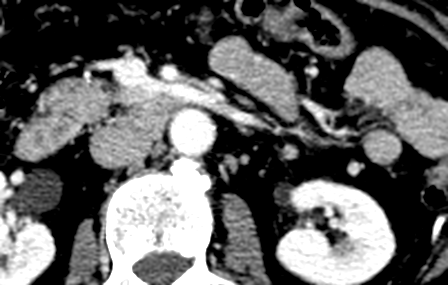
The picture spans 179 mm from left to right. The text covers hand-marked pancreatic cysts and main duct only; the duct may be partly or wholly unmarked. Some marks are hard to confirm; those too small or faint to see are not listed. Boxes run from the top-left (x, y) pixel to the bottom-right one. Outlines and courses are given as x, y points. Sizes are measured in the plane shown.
Contrast-enhanced CT of the pancreas, axial image, averaged over 3 mm, field limited to the pancreas and its surroundings, window level 60, width 250 HU.
On this image: There is a pancreatic cystic lesion, measuring about 7 x 6 mm on this slice. The main duct crosses this plane, about 2 mm wide. Cyst: (102, 80) to (118, 95). Main duct: (59, 129).
IMPRESSION: Pancreatic cystic lesion. Main pancreatic duct up to about 2 mm in this view.